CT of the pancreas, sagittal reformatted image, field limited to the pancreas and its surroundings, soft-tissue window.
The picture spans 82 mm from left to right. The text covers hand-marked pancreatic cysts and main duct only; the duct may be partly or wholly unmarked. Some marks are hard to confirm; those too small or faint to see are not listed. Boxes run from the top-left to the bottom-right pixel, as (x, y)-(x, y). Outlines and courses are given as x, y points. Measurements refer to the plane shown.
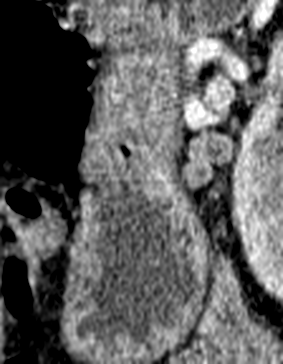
Description: There is a pancreatic cystic lesion, measuring about 4 mm on this plane. Cyst at (215, 152).
Impression: Cystic lesion in the pancreas.